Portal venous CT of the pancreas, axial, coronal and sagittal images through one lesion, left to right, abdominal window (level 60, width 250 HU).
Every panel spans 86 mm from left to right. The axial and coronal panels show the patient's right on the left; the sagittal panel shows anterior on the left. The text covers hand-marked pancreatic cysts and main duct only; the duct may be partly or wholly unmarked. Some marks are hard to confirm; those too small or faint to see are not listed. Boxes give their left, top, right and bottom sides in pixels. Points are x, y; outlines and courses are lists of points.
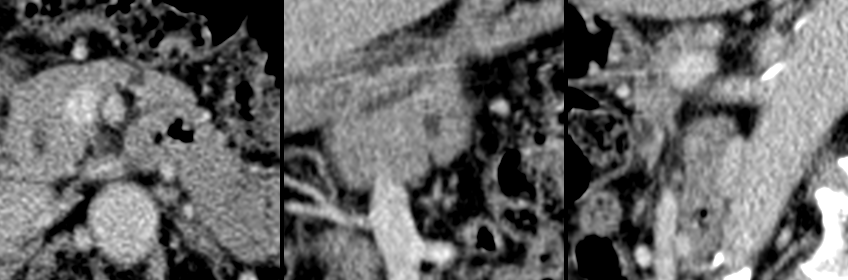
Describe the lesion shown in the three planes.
The three planes cross in a pancreatic cyst. Here it spans about 6 mm from side to side, 7 mm from front to back and 8 mm from top to bottom. The main duct can be seen on the axial, coronal and sagittal panels, about 3 mm in diameter. The lesion lies about 8 mm from the main pancreatic duct. Position of the cyst on the axial panel: left=127, top=66, right=144, bottom=85. Position of the cyst on the coronal panel: left=423, top=114, right=439, bottom=136. Position of the cyst on the sagittal panel: left=633, top=119, right=654, bottom=143.